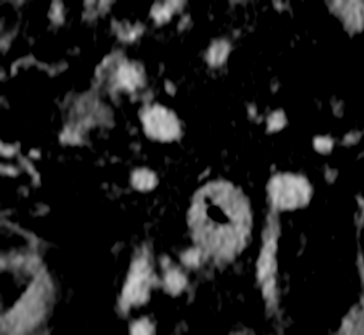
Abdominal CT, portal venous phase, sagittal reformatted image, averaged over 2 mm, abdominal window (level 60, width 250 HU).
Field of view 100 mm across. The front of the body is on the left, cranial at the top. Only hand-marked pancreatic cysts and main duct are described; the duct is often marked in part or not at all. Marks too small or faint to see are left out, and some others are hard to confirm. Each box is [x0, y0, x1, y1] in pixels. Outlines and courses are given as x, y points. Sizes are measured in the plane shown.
Pancreatic cystic lesion, about 8 x 4 mm in this plane. Outline of the cyst: 68,95 73,95 84,103 88,107 88,111 76,113 64,108 61,102.